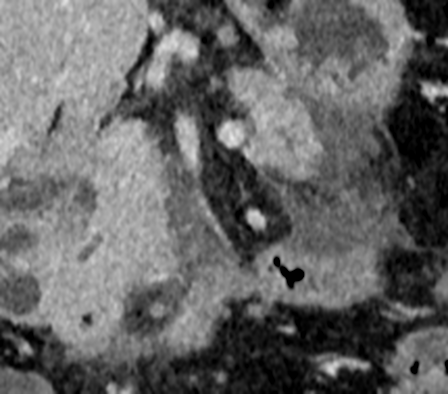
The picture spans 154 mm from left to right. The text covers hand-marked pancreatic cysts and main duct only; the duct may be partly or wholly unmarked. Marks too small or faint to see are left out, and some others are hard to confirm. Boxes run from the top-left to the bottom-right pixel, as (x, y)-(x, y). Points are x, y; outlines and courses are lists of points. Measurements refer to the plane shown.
CT of the pancreas, coronal reconstruction, 2 mm thick, abdominal window (level 50, width 300 HU).
There is a pancreatic cyst, measuring about 5 mm on this plane. The main pancreatic duct meets this plane in two places, about 4 mm in caliber. Position of the cyst: (83, 313)-(91, 326). Course of the first duct segment: (82, 258) (97, 239). Position of the second duct segment: (288, 140).